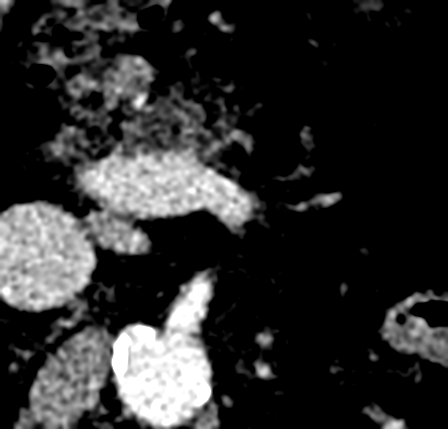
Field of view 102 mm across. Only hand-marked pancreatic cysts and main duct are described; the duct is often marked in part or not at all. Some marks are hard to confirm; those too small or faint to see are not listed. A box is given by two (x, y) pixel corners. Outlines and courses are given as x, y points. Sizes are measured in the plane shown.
Abdominal CT, portal venous phase, axial image, abdominal window (level 70, width 220 HU).
A cyst is seen in the pancreas; it measures about 11 by 10 mm here. Position of the cyst: (138, 105)-(183, 148).